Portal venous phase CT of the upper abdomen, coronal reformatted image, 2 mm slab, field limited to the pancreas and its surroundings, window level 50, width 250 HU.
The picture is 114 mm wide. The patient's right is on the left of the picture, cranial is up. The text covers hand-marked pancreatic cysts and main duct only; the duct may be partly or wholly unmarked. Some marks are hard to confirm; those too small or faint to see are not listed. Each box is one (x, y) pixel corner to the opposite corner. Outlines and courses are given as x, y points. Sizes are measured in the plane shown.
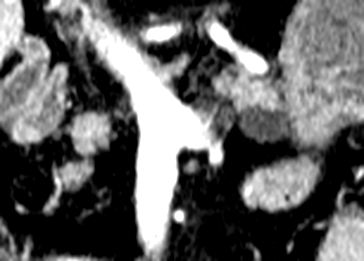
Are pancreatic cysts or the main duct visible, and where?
A cyst is seen in the pancreas; it measures about 28 by 10 mm here. Its attenuation is about 10 HU. The edge of the cyst runs through 207,103 229,104 238,110 258,106 266,111 272,112 276,121 282,128 283,133 275,141 268,138 262,139 249,136 241,127 242,119 239,115 217,122 213,110 207,112 200,112 197,110 198,106.